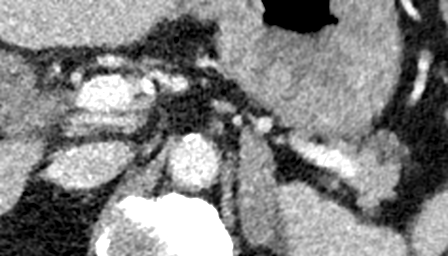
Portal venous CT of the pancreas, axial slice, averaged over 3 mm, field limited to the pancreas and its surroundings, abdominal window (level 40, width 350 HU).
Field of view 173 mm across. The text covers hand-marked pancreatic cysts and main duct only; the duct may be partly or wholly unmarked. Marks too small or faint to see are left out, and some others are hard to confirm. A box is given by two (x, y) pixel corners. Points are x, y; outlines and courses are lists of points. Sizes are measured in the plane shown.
On this image: This slice shows a cystic lesion in the pancreas, about 1.4 x 1.2 cm. It measures about 30 HU. The edge of the cyst runs through (385, 135) (389, 136) (388, 143) (390, 145) (403, 147) (405, 151) (401, 155) (394, 156) (386, 163) (379, 164) (375, 159) (375, 152) (371, 148) (372, 140) (374, 137) (382, 137).
Impression: Cystic lesion in the pancreas.